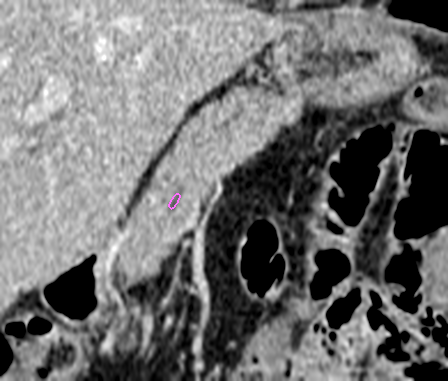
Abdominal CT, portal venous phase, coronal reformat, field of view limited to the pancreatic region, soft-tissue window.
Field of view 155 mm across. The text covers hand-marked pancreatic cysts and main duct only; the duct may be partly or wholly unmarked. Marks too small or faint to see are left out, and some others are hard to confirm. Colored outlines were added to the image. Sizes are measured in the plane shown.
Findings: The pink outline marks the main pancreatic duct. The main pancreatic duct runs in this plane for about 5 mm, about 2 mm wide.
Summary: Main pancreatic duct up to about 2 mm in this view.